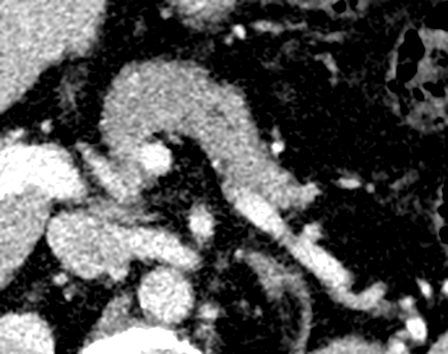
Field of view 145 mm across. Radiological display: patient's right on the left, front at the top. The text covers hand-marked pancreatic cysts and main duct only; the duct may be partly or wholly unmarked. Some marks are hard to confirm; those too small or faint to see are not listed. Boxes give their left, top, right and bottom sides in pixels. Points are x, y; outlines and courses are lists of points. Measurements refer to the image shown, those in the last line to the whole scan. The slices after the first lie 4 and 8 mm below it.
Abdominal CT after intravenous contrast, series of 3 axial images, cranial to caudal, soft-tissue window.
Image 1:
This slice shows a cyst in the pancreas, about 5 mm. Cyst at left=208, top=106, right=223, bottom=116.
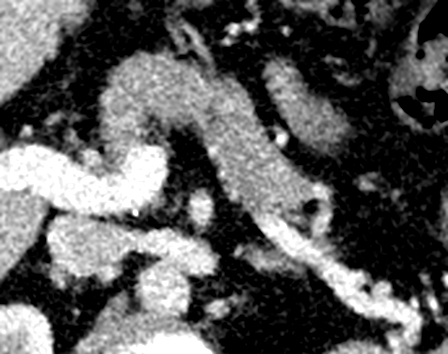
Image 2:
The main duct crosses this plane, about 3 mm in caliber. Position of the main duct: (249, 157).
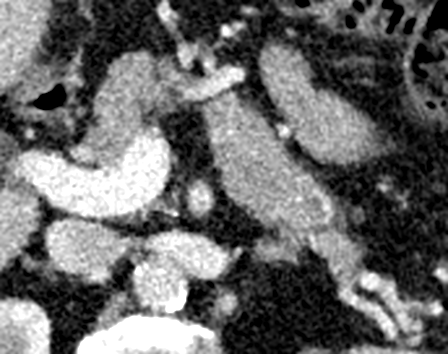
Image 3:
No pancreatic cyst is seen on this slice. The main duct crosses this plane, about 2 mm in caliber. Main duct at (272, 183).
Conclusion: Largest pancreatic cyst up to 8 mm.